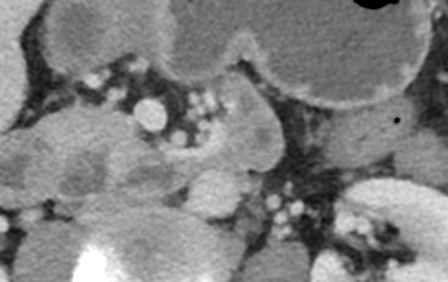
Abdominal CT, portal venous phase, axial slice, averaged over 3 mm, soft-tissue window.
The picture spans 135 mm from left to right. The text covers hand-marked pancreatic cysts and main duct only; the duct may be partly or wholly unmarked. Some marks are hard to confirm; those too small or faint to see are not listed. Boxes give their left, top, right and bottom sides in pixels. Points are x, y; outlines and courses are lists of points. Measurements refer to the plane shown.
Pancreatic cystic lesion, about 18 x 11 mm in this plane. It measures about 30 HU, against about 75 HU in the tissue around it. Position of the cyst: left=59, top=151, right=107, bottom=197.